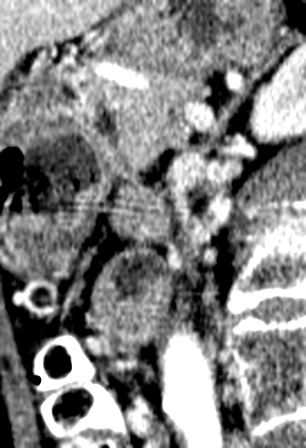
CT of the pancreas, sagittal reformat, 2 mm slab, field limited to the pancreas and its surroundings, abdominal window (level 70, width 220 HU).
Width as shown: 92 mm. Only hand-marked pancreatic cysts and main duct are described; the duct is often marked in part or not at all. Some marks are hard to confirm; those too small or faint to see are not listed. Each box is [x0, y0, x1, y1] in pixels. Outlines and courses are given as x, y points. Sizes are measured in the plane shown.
A cystic lesion is seen in the pancreas; it measures about 12 x 6 mm here. It measures about 10 HU. It lies less than 1 mm from the main pancreatic duct on this image. The main duct crosses this plane, about 2 mm wide. Cyst: [95, 109, 118, 147]. Position of the main duct: (101, 104).